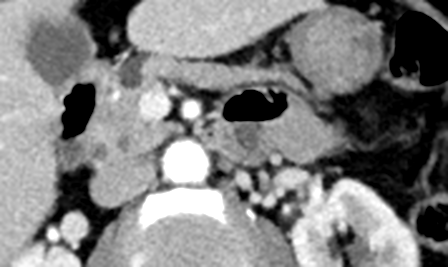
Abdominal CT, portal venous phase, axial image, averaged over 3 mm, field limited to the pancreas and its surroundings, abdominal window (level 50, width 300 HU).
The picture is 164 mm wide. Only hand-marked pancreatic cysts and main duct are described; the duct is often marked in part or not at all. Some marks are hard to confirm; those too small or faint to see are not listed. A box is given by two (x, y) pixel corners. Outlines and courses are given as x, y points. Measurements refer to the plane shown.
Findings: This slice shows a cyst in the pancreas, about 15 x 9 mm. Its attenuation is about 15 HU; the surrounding tissue measures about 105 HU. The main pancreatic duct is cut across, about 4 mm in caliber. Cyst at (119, 54)-(146, 88). Position of the main duct: (123, 143).
Conclusion: Pancreatic cyst, up to 15 mm. Main pancreatic duct up to about 4 mm in this view.